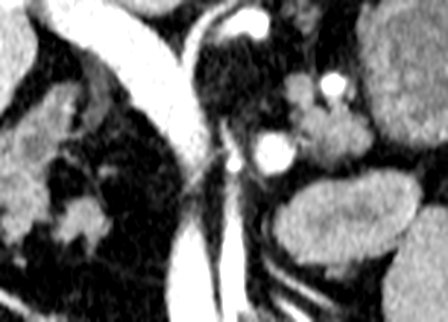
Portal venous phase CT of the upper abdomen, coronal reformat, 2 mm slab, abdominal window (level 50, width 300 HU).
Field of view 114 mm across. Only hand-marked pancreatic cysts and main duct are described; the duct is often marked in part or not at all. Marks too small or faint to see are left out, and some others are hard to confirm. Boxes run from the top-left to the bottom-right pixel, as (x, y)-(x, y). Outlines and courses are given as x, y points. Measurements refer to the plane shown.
There is a pancreatic cyst, measuring about 10 by 6 mm on this plane. Outline of the cyst: (320, 141) (325, 142) (342, 158) (340, 163) (321, 164) (306, 155) (306, 150).